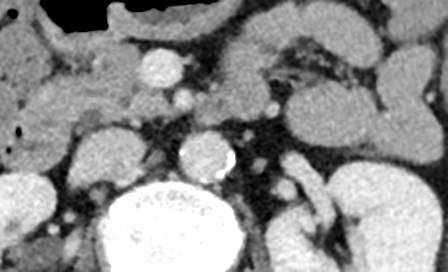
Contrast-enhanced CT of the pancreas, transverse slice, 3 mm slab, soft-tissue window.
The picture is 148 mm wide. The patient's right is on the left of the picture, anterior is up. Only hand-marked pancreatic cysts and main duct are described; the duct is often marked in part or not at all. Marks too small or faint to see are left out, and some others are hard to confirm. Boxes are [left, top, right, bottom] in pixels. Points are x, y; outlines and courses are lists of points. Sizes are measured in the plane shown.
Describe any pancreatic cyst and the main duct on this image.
This slice does not pass through a cyst. The main pancreatic duct is cut across, about 4 mm in caliber. Position of the main duct: (124, 101).